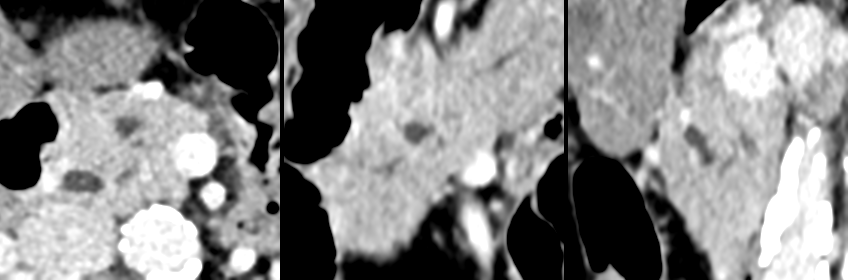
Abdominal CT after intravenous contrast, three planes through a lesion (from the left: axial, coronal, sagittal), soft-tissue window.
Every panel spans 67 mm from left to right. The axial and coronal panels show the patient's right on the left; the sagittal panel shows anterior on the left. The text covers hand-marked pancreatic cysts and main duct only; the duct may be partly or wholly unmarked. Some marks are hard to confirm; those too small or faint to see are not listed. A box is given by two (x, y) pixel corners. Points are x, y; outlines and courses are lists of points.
On this image: Pancreatic cyst, seen in three planes. Dimensions on these planes: 6 (transverse) x 5 (AP) x 7 (craniocaudal) mm. The main pancreatic duct is visible on the axial, coronal and sagittal panels, about 3 mm wide. The lesion lies about 7 mm from the main pancreatic duct. Cyst on the axial panel: (115, 117)-(139, 136). Cyst on the coronal panel at (404, 121)-(429, 143). Cyst on the sagittal panel at (684, 125)-(706, 154).
Conclusion: 7 mm cyst in the pancreas.